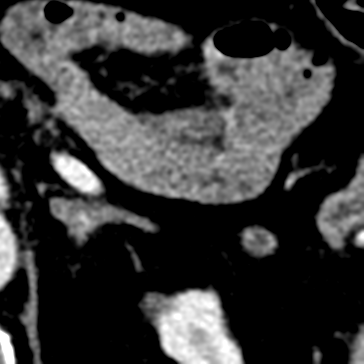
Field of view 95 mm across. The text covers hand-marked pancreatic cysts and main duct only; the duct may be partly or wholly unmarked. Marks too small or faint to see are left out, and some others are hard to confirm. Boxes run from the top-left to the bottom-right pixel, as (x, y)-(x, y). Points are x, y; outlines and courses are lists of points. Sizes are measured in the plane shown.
CT of the pancreas, transverse slice, field of view limited to the pancreatic region, abdominal window (level 60, width 250 HU).
This slice shows a cystic lesion in the pancreas, about 4 mm. Cyst at (259, 239).